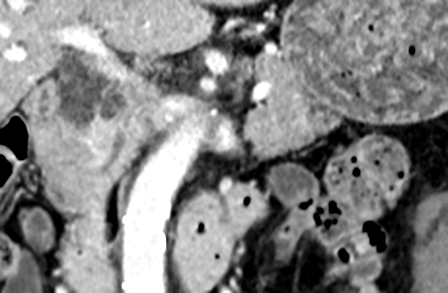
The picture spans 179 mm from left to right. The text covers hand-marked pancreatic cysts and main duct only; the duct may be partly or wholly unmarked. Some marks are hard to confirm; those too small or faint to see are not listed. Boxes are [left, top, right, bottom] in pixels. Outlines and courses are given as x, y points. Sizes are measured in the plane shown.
Portal venous CT of the pancreas, coronal reformat, averaged over 2 mm, field limited to the pancreas and its surroundings, abdominal window (level 50, width 300 HU).
FINDINGS: A cyst is seen in the pancreas; it measures about 11 x 8 mm here. Its attenuation is about 25 HU; the surrounding tissue measures about 95 HU. The edge of the cyst runs through 110,92 118,93 124,101 124,106 111,115 105,115 102,112 102,106 108,93.
Conclusion: Pancreatic cyst, up to 11 mm.